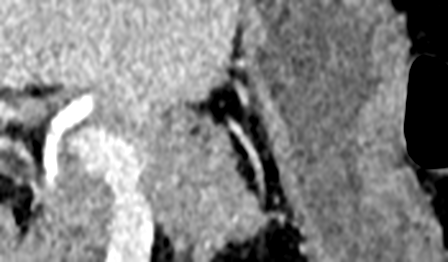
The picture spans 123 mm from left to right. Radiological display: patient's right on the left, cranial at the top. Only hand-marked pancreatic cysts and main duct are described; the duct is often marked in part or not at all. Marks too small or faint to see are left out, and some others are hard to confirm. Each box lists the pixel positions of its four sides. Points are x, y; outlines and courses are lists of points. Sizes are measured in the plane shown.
Portal venous CT of the pancreas, coronal reconstruction, window level 60, width 250 HU.
Description: This plane does not pass through a cyst. The main pancreatic duct is cut across, about 2 mm in diameter. Main duct: (76, 232).
Impression: Main pancreatic duct up to about 2 mm in this view.